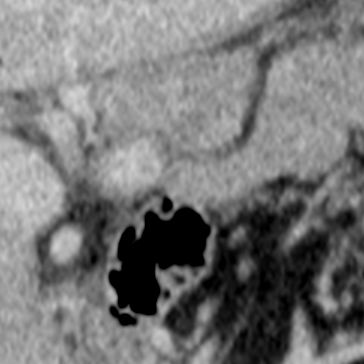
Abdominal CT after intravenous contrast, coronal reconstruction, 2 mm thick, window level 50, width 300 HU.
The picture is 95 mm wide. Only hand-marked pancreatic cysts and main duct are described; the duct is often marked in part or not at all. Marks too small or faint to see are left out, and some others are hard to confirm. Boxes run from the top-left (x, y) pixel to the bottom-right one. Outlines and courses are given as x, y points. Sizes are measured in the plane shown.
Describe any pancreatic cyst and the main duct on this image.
There is a pancreatic cyst, measuring about 5 mm on this plane. Cyst: (190, 115) to (202, 130).